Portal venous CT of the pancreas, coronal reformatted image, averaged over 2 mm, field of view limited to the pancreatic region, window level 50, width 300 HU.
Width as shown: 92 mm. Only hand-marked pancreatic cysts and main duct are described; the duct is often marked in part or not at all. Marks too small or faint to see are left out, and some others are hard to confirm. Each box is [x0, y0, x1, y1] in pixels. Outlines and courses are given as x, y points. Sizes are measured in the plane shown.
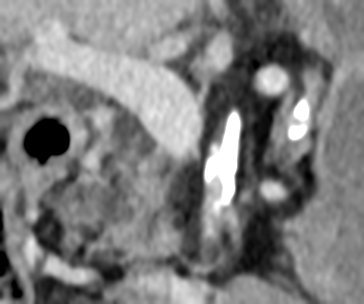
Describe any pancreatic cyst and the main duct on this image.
A cyst is seen in the pancreas; it measures about 7 mm here. Cyst: [264, 143, 289, 167].